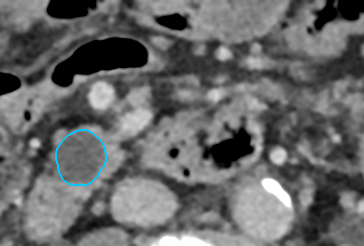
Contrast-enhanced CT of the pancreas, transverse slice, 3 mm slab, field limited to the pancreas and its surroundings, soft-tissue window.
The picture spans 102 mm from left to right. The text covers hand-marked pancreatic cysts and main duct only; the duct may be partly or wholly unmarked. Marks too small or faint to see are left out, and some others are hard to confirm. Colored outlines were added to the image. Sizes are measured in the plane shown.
Description: The structure outlined in blue is a cystic lesion of the pancreas. Pancreatic cyst, about 1.6 x 1.4 cm in this plane. Its attenuation is about 10 HU.
IMPRESSION: Cyst in the pancreas.